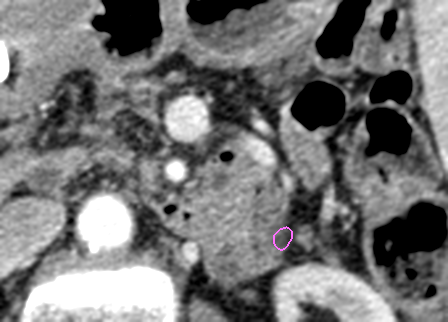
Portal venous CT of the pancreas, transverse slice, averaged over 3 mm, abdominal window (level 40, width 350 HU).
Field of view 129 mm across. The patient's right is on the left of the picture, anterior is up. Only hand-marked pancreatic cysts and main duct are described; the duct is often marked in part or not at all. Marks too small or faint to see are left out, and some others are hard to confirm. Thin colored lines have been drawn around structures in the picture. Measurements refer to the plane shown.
- Outlines: The structure outlined in pink is a cystic lesion of the pancreas.
- Cysts: A cystic lesion is seen in the pancreas; it measures about 6 by 4 mm here.
- Impression: Pancreatic cystic lesion.